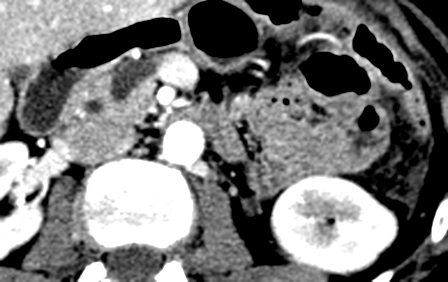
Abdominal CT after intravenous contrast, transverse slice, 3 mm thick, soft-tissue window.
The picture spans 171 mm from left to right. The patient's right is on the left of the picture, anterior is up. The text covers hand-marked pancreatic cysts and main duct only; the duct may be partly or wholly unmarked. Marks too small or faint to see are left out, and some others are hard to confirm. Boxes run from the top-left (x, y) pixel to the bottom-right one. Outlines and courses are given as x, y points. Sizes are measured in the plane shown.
Findings: A cystic lesion is seen in the pancreas; it measures about 21 by 10 mm here. Its attenuation is about 25 HU. The distance from it to the main pancreatic duct is about 6 mm. The main duct crosses this plane, about 3 mm in diameter. Outline of the cyst: 142,58 150,59 155,63 156,68 154,72 145,80 140,82 125,98 115,100 110,91 111,81 117,68 128,60 136,60. Position of the main duct: (91, 106).
Impression: Pancreatic cystic lesion. Main duct up to about 3 mm wide where seen.